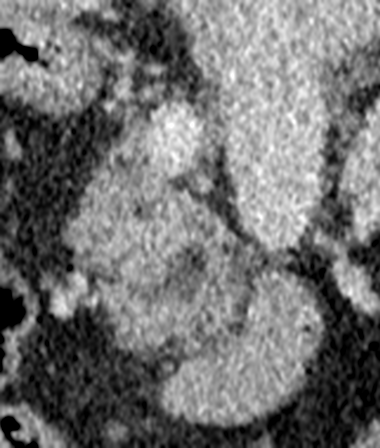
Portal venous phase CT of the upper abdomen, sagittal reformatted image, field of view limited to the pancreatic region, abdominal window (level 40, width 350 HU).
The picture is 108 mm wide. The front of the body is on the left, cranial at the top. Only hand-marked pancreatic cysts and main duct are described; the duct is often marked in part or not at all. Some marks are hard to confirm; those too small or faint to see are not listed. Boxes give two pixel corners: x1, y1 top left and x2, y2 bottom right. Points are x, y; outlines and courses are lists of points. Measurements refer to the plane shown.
On this image: This plane shows three cystic areas. They are listed from left to right on the picture. The first measures about 7 x 6 mm. The second measures about 2.4 x 1.4 cm. The third is about 10 by 4 mm. The second and third are parts of one lesion that join on other planes. The attenuation of the second is about 10 HU; the surrounding tissue measures about 80 HU. Position of the first area: x1=135 y1=195 x2=153 y2=219. The edge of the second area runs through 192,244 197,245 208,259 205,266 205,273 201,279 200,289 193,302 171,298 163,298 149,302 131,291 131,286 134,283 138,283 147,288 157,285 169,273 166,259 175,256. The edge of the third area runs through 196,329 200,329 209,338 222,340 225,344 215,348 208,348 201,345 192,335 192,332.
Conclusion: Two pancreatic cysts in this view.